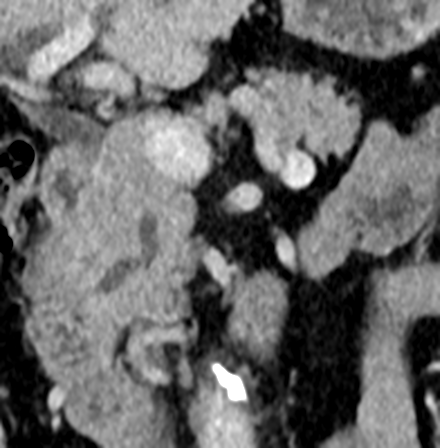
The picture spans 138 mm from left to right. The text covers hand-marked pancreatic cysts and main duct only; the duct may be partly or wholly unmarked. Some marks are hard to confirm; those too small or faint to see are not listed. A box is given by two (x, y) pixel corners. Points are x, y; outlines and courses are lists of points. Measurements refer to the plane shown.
Portal venous CT of the pancreas, coronal reformatted image, 2 mm thick, window level 50, width 300 HU.
Description: The main pancreatic duct meets this plane in two places, 2 to 6 mm in caliber. First duct segment: (151, 245). Second duct segment at (314, 112).
IMPRESSION: Main duct up to about 6 mm wide where seen.